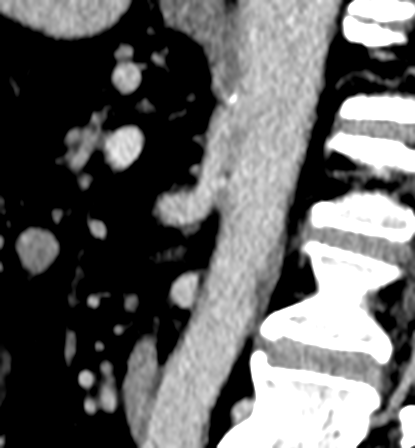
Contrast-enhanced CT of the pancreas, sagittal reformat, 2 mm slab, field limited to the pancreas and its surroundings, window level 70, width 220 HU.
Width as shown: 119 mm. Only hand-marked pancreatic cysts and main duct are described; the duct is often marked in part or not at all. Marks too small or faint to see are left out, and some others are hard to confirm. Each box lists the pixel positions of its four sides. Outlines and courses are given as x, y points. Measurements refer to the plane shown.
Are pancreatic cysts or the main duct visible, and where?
This plane does not pass through a cyst. The main pancreatic duct is cut across, about 3 mm in caliber. Position of the main duct: (77, 144).